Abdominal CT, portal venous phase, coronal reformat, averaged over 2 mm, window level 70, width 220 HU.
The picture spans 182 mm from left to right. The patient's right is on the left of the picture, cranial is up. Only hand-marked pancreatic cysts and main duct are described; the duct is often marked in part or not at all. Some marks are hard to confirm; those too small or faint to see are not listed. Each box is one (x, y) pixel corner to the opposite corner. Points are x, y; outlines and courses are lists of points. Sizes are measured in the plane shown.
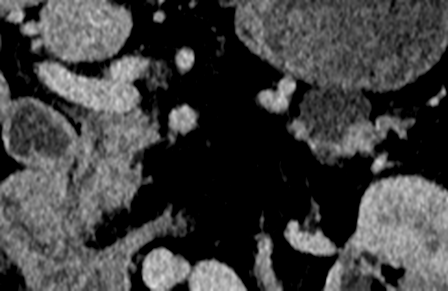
This plane shows two cysts in the pancreas. From left to right on the picture: The first measures about 13 x 9 mm. The second is about 35 by 25 mm. The second measures about 5 HU. Position of the first cyst: (141, 69) to (167, 96). Position of the second cyst: (298, 84) to (370, 164).